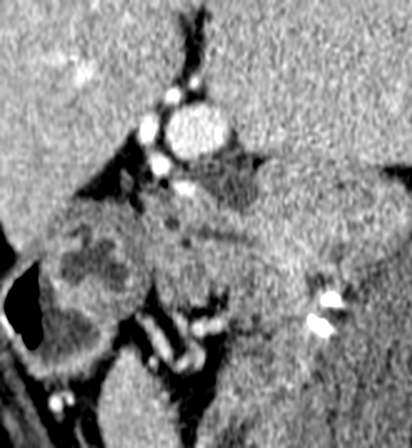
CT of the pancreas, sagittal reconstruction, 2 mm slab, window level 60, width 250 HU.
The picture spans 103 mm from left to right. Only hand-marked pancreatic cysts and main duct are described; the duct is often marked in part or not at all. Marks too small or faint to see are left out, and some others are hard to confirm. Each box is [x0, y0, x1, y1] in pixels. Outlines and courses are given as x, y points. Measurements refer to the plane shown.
Description: This plane does not pass through a cyst. The main pancreatic duct meets this plane in two places, about 4 mm in diameter. The first duct segment runs through 198,233 233,237 254,242. Second duct segment at (314, 282).
Impression: Main duct up to about 4 mm wide where seen.